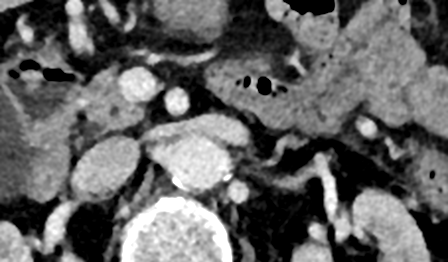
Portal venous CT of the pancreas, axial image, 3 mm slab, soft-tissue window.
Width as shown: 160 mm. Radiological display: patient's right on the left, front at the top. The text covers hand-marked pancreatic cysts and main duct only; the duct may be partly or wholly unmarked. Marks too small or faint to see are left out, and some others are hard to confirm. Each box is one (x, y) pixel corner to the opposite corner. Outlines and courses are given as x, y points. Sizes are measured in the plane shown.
The main pancreatic duct is cut across, about 3 mm in diameter. Position of the main duct: (114, 112).